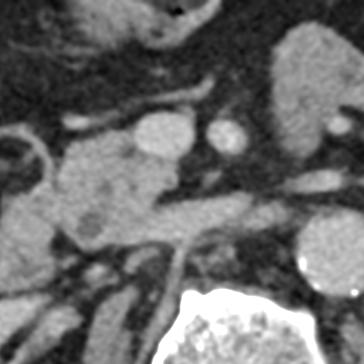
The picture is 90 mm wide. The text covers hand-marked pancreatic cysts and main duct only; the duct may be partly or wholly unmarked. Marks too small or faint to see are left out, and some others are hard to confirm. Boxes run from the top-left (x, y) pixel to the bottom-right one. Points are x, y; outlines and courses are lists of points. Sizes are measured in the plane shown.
CT of the pancreas, axial slice, 3 mm thick, field of view limited to the pancreatic region, abdominal window (level 40, width 350 HU).
Findings: Two pancreatic cystic lesions are seen on this slice. They are listed from left to right on the picture. The first is about 3 mm. The second measures about 6 x 4 mm. The distance from the first to the main pancreatic duct is about 4 mm. The main pancreatic duct is cut across, about 2 mm wide. Position of the first cyst: (104, 186). Second cyst at (118, 144) to (143, 160). Main duct at (132, 187).
Impression: Two cystic lesions of the pancreas on this image. Main pancreatic duct up to about 2 mm in this view.